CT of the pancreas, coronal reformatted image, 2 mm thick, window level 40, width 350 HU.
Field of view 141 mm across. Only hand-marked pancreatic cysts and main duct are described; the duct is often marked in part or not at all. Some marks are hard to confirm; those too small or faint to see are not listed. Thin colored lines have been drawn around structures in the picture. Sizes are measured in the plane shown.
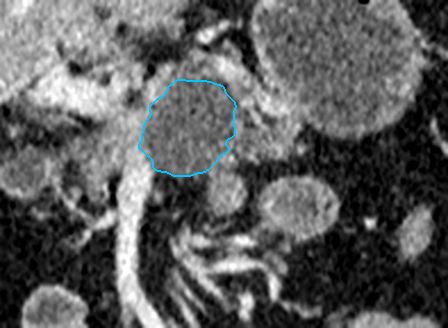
{"outlines": "The blue outline marks a pancreatic cyst.", "cysts": "A cyst is seen in the pancreas; it measures about 33 x 27 mm here.", "measurements": "Its attenuation is about 10 HU.", "impression": "Cyst in the pancreas."}